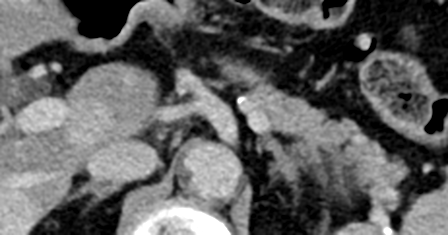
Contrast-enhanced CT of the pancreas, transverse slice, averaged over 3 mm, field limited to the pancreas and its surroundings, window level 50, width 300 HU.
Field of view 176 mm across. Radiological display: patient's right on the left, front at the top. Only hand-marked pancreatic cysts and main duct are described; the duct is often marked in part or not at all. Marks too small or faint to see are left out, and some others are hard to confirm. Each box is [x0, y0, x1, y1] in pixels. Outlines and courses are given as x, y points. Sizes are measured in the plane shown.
Findings: No pancreatic cyst is seen on this slice. The main duct crosses this plane, about 2 mm in caliber. Main duct at (284, 107).
Impression: Main duct up to about 2 mm wide where seen.